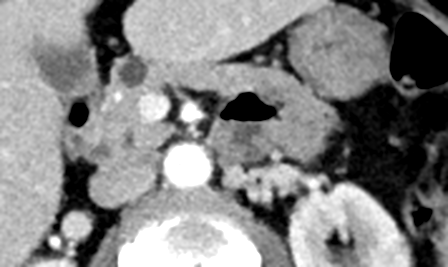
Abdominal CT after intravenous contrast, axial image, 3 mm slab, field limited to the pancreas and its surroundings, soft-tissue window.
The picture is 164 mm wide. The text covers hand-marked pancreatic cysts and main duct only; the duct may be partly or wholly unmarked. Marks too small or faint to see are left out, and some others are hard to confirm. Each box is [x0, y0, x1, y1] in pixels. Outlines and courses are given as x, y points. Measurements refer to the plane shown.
A cystic lesion is seen in the pancreas; it measures about 1.2 x 1.0 cm here. Its attenuation is about 10 HU. The main pancreatic duct is cut across, about 4 mm in diameter. Position of the cyst: [119, 55, 147, 86]. Main duct at (128, 136).